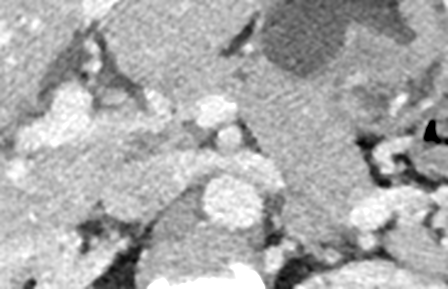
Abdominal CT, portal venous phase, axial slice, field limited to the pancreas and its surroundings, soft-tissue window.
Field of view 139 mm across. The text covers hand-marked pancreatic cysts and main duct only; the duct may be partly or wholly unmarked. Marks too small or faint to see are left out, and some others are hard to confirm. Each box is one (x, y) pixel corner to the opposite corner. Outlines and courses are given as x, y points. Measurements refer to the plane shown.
Description: This slice does not pass through a cyst. The main pancreatic duct is cut across, about 3 mm in diameter. Position of the main duct: (239, 74).
IMPRESSION: Main duct up to about 3 mm wide where seen.